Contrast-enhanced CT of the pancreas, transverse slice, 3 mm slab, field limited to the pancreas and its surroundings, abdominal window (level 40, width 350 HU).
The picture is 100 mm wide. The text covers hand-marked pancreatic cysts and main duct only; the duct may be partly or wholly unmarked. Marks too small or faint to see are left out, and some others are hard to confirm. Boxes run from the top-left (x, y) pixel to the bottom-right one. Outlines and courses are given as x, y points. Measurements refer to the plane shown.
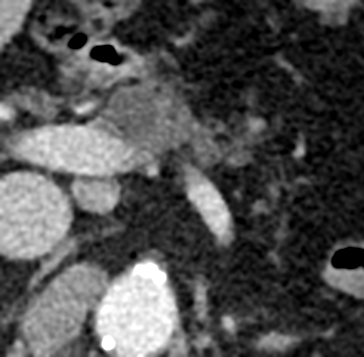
FINDINGS: This slice shows a cystic lesion in the pancreas, about 15 by 13 mm. Its attenuation is about 5 HU. Outline of the cyst: 131,92 138,92 148,97 154,103 157,110 156,122 152,131 138,139 124,138 113,125 109,113 109,103 112,97.
IMPRESSION: Cystic lesion in the pancreas.